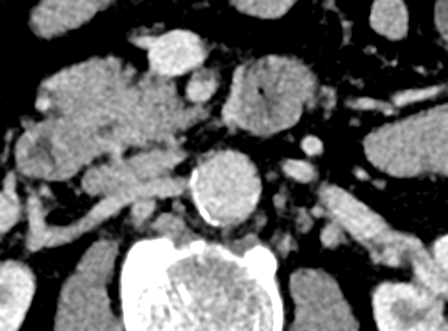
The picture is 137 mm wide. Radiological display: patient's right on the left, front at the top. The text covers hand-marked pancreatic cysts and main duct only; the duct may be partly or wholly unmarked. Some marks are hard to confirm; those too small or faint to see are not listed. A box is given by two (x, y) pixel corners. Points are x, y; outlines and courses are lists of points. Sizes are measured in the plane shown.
Portal venous CT of the pancreas, transverse slice, averaged over 3 mm, field of view limited to the pancreatic region, soft-tissue window.
- Cysts: This slice does not pass through a cyst.
- Main duct: The main pancreatic duct is cut across, about 2 mm in caliber.
- Position: Main duct: (104, 131).
- Impression: Main duct up to about 2 mm wide where seen.